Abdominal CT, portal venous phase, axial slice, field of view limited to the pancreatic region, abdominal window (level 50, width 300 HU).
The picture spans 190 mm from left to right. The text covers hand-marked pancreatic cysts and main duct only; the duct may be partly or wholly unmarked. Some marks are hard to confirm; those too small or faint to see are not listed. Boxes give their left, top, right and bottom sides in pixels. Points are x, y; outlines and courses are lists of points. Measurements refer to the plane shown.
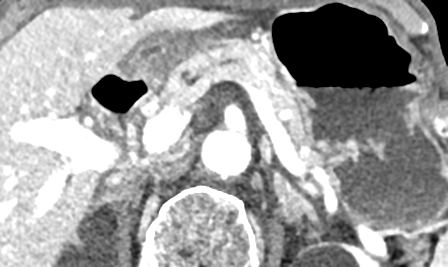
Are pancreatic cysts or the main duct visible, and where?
There is a pancreatic cystic lesion, measuring about 4 mm on this slice. The main pancreatic duct meets this plane in two places, about 3 mm in diameter. Position of the cyst: (184, 74). Position of the first duct segment: (192, 80). Course of the second duct segment: (222, 63) (230, 61).